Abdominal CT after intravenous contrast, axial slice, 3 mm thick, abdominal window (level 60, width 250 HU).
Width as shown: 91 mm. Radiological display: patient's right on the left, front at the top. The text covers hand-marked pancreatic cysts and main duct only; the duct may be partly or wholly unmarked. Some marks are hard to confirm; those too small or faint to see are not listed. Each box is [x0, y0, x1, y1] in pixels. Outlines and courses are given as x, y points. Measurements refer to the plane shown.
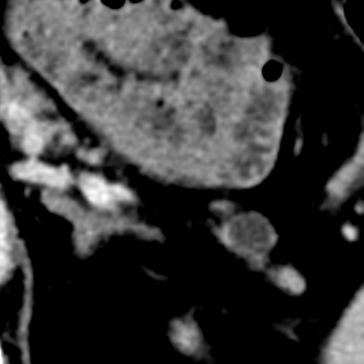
Findings: This slice shows a cystic lesion in the pancreas, about 1.2 x 1.1 cm. It measures about 5 HU. Cyst: [229, 210, 272, 255].
Impression: Cystic lesion in the pancreas.